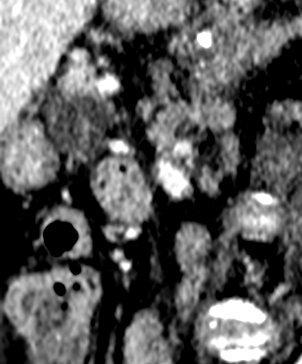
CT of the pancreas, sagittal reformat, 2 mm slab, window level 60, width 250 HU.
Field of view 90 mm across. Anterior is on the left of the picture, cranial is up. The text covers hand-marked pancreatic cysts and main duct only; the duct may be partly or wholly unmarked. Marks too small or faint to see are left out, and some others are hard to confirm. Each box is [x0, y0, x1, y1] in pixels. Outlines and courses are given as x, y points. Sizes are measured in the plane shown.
{"cysts": "Pancreatic cystic lesion, about 23 by 19 mm in this plane.", "measurements": "Its attenuation is about 10 HU.", "position": "The edge of the cyst runs through 76,90 89,92 95,100 107,106 112,113 114,121 106,128 103,137 105,146 102,150 95,150 89,154 69,154 58,148 58,142 51,135 50,125 54,120 54,116 49,95 52,93 67,95.", "impression": "23 mm cystic lesion in the pancreas."}